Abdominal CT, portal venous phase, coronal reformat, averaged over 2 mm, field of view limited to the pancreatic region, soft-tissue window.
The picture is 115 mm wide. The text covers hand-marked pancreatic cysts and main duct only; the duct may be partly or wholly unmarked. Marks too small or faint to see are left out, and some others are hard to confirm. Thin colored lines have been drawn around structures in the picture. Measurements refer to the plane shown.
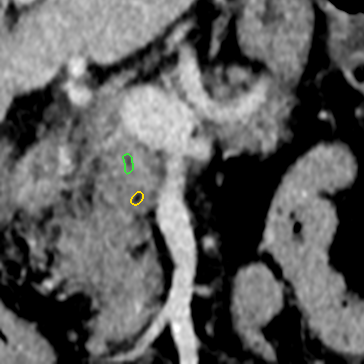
On this image: The structure outlined in yellow is a cystic lesion of the pancreas. The green outline marks the main pancreatic duct. Pancreatic cystic lesion, about 4 mm in this plane. The main duct crosses this plane, about 3 mm in diameter.
IMPRESSION: Pancreatic cystic lesion. Main duct up to about 3 mm wide where seen.